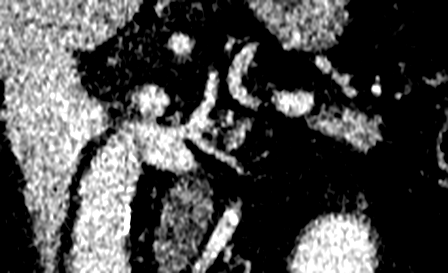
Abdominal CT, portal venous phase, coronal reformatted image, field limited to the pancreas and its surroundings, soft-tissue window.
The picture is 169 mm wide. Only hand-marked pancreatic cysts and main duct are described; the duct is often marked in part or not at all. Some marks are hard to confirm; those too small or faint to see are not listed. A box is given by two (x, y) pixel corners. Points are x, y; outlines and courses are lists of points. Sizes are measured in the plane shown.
Findings: A cystic lesion is seen in the pancreas; it measures about 4 mm here. Cyst: (338, 115).
Conclusion: 4 mm cystic lesion in the pancreas.